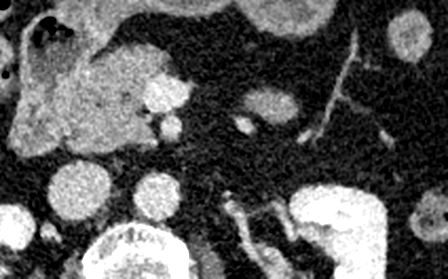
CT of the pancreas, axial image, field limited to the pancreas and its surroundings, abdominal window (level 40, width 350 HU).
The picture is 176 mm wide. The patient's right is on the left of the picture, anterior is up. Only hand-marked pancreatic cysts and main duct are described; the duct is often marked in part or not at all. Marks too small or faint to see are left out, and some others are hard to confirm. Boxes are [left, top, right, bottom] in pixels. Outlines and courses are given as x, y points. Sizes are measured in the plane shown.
On this image: A cystic lesion is seen in the pancreas; it measures about 6 by 4 mm here. Cyst at [120, 92, 130, 103].
IMPRESSION: Pancreatic cystic lesion.